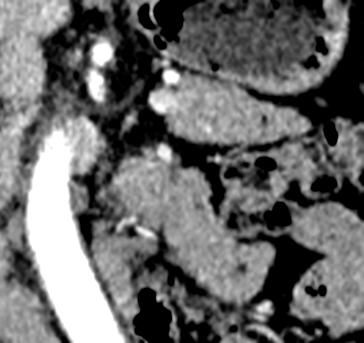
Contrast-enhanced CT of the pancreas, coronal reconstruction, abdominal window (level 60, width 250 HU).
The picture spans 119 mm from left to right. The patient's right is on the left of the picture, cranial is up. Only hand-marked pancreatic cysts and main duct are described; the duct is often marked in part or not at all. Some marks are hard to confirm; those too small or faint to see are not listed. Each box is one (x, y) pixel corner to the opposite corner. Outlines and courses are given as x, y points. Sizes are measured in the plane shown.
Description: A cyst is seen in the pancreas; it measures about 5 mm here. Cyst at (261, 114) to (268, 129).
Summary: Pancreatic cyst, up to 5 mm.